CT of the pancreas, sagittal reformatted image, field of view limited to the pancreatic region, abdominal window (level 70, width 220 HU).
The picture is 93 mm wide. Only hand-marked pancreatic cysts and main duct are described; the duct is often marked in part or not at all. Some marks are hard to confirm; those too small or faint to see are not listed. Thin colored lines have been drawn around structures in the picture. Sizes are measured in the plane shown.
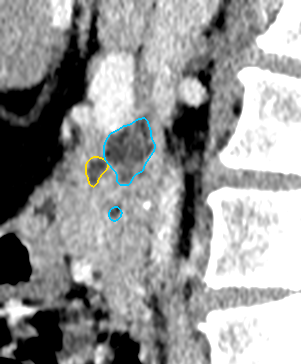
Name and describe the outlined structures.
The blue outlines mark pancreatic cysts. The structure outlined in yellow is the main pancreatic duct. Two pancreatic cysts are seen on this plane. They are listed from left to right on the picture. The first measures about 4 mm. The second measures about 21 by 14 mm. The distance from the first to the main pancreatic duct is about 9 mm. The attenuation of the second is about 45 HU; the surrounding tissue measures about 105 HU. The second lies less than 1 mm from the main pancreatic duct on this image. The main pancreatic duct is cut across, about 5 mm in diameter.